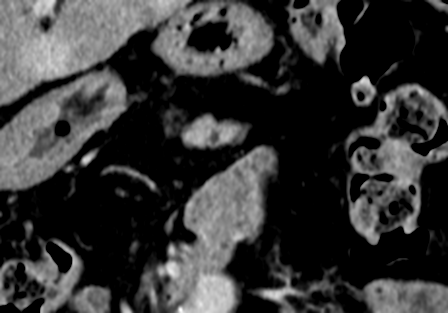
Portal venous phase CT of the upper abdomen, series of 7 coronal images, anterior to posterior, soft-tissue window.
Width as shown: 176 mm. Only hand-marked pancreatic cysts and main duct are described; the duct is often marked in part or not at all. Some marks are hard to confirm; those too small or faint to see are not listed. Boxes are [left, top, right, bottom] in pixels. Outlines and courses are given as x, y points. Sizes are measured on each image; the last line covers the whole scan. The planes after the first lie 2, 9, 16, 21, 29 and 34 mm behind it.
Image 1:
There is a pancreatic cystic lesion, measuring about 7 x 5 mm on this plane. Cyst: [208, 130, 220, 147].
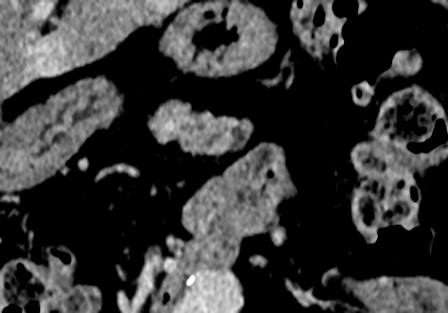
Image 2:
There are three pancreatic cystic lesions in view. From left to right on the picture: The first is about 4 mm. The second is about 6 by 2 mm. The third measures about 9 by 6 mm. First cyst at (201, 126). Second cyst at [210, 132, 220, 141]. Third cyst: [231, 125, 244, 147].
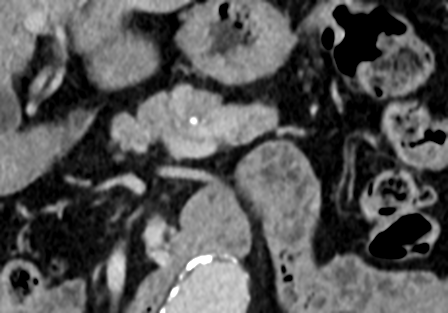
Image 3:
The main pancreatic duct is cut across, about 2 mm in caliber. Main duct: (150, 121).
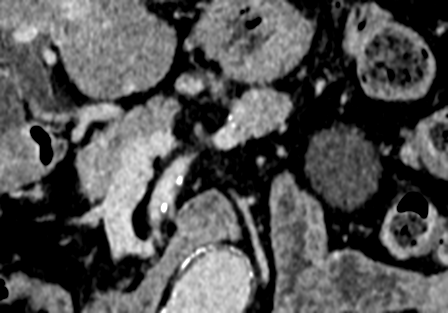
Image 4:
This plane shows a cystic lesion in the pancreas, about 7 by 4 mm. The main pancreatic duct is cut across, about 2 mm in diameter. Cyst at [109, 134, 120, 149]. Position of the main duct: (265, 108).
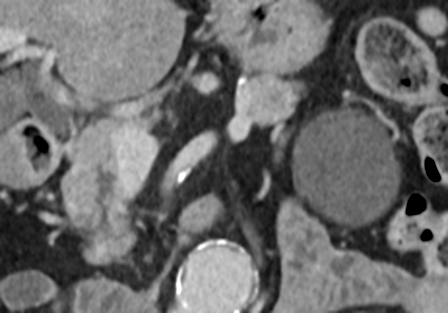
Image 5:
There is a pancreatic cystic lesion, measuring about 15 x 8 mm on this plane. The main pancreatic duct is cut across, about 2 mm in caliber. Cyst at [94, 165, 114, 203]. Position of the main duct: (274, 97).
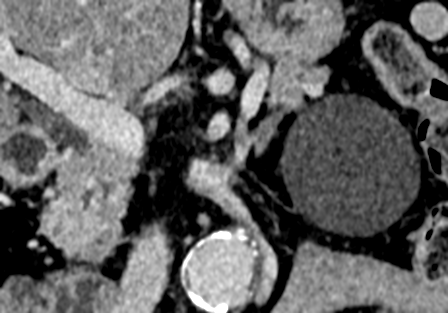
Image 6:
A cystic lesion is seen in the pancreas; it measures about 8 by 3 mm here. The main pancreatic duct meets this plane in two places, about 2 mm wide. Position of the cyst: [82, 189, 92, 208]. The first duct segment runs through 102,183 104,196. Second duct segment at (300, 77).
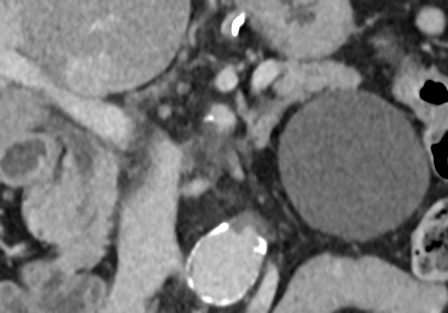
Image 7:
The main pancreatic duct meets this plane in two places, about 3 mm wide. The first duct segment runs through 85,229 93,216. Position of the second duct segment: (311, 72).
Conclusion: Six cystic lesions of the pancreas, the largest 15 mm. Main pancreatic duct up to about 3 mm.